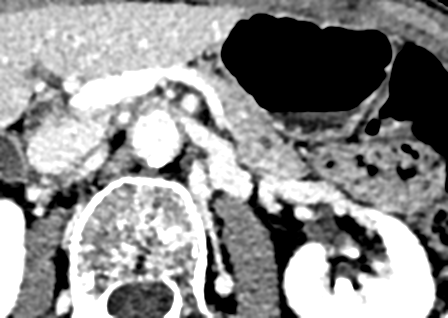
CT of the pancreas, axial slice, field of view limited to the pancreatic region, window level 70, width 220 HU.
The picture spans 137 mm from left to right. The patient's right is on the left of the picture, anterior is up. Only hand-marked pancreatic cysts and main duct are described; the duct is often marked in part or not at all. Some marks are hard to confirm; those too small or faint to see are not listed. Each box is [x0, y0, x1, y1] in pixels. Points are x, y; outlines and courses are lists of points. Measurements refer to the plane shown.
Description: The main pancreatic duct is cut across, about 2 mm in diameter. Main duct at (265, 141).
Conclusion: Main duct up to about 2 mm wide where seen.